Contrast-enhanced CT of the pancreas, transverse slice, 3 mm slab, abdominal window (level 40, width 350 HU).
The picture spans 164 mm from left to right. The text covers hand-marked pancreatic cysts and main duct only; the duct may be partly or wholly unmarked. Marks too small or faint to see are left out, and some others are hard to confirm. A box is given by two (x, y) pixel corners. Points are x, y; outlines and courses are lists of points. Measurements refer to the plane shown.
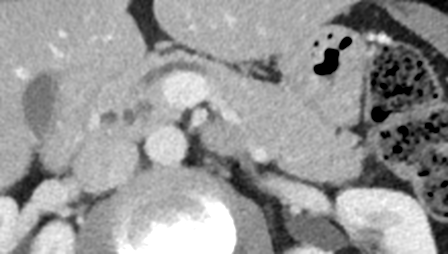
- Cysts: There is a pancreatic cyst, measuring about 7 by 6 mm on this slice.
- Main duct: A 25 mm stretch of the main pancreatic duct lies in the plane, about 5 mm in diameter.
- Position: Cyst at (136, 98)-(154, 114). The main duct runs through (145, 81) (164, 69) (179, 65) (203, 70).
- Impression: Pancreatic cyst. Main duct up to about 5 mm wide where seen.